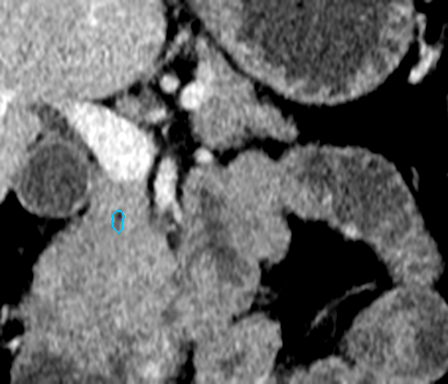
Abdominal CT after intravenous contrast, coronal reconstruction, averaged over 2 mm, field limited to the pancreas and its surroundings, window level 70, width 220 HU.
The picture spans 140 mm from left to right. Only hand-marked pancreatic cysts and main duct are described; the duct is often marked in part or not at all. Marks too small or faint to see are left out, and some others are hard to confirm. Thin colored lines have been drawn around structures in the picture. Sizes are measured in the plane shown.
- Outlines: The blue outline marks the main pancreatic duct.
- Main duct: The main duct crosses this plane, about 3 mm in caliber.
- Impression: Main duct up to about 3 mm wide where seen.